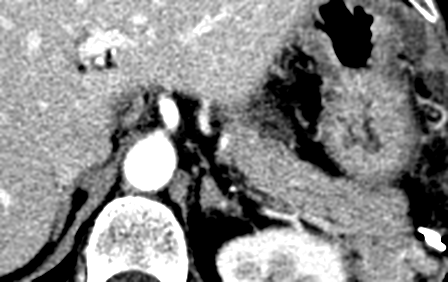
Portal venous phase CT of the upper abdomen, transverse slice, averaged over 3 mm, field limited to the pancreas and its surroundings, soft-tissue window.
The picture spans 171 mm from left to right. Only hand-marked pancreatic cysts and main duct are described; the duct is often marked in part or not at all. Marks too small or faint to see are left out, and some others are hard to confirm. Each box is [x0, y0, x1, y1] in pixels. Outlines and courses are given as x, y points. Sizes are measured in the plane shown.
Findings: No pancreatic cyst is seen on this slice. The main pancreatic duct meets this plane in two places, about 3 mm wide. The first duct segment runs through 292,188 307,191. Position of the second duct segment: (341, 195).
IMPRESSION: Main pancreatic duct up to about 3 mm in this view.